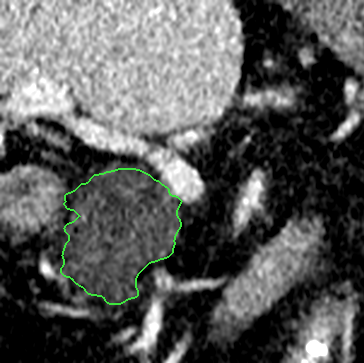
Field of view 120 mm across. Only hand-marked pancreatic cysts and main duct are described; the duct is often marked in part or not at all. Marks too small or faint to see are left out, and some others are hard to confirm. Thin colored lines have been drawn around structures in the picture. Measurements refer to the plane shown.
Contrast-enhanced CT of the pancreas, coronal reformatted image, 2 mm thick, soft-tissue window.
{"outlines": "The structure outlined in green is a cystic lesion of the pancreas.", "cysts": "Pancreatic cystic lesion, about 46 x 40 mm in this plane.", "measurements": "It measures about 5 HU.", "impression": "Cystic lesion in the pancreas."}